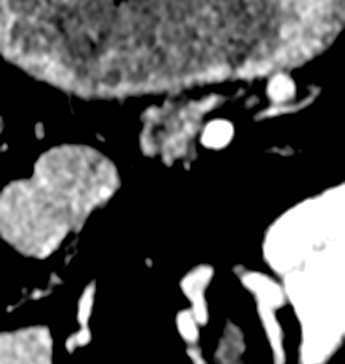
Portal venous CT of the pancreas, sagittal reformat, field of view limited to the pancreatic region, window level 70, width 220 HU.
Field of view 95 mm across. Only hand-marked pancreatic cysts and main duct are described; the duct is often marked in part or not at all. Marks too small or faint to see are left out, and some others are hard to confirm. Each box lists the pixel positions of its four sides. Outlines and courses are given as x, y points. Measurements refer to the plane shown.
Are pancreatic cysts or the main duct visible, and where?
This plane shows a cyst in the pancreas, about 3 mm. Cyst: (160, 127).